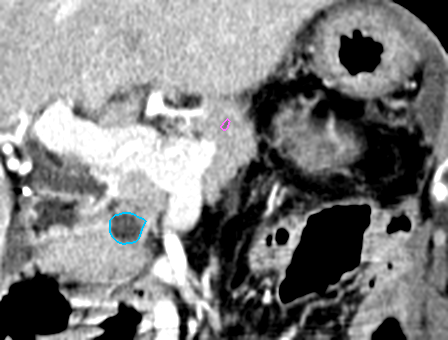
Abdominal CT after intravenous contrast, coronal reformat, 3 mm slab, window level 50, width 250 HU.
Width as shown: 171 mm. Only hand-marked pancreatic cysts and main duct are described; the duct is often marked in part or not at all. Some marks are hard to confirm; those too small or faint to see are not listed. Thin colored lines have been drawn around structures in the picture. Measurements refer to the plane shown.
Description: The blue outline marks a pancreatic cyst. The pink outline marks the main pancreatic duct. This plane shows a cyst in the pancreas, about 1.4 x 1.1 cm. Its attenuation is about 10 HU. The main pancreatic duct is cut across, about 2 mm in diameter.
Impression: Cyst in the pancreas. Main duct up to about 2 mm wide where seen.